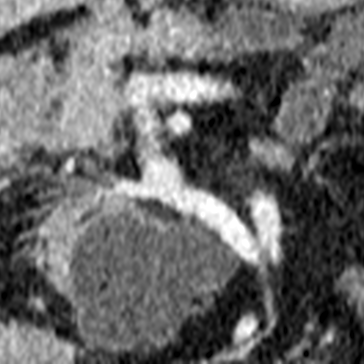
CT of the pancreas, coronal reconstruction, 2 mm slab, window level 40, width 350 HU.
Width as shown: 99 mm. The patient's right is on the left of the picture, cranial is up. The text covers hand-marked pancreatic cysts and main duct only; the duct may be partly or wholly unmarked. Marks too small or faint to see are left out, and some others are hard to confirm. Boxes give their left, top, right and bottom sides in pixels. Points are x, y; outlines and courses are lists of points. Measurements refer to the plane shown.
This plane shows a cystic lesion in the pancreas, about 48 by 36 mm. It measures about 5 HU. Outline of the cyst: (141, 215) (160, 218) (166, 224) (177, 220) (200, 221) (231, 248) (239, 266) (224, 285) (196, 298) (191, 303) (185, 320) (179, 326) (172, 327) (165, 336) (153, 343) (136, 347) (111, 347) (87, 337) (73, 318) (67, 299) (73, 288) (68, 258) (75, 240) (90, 222).